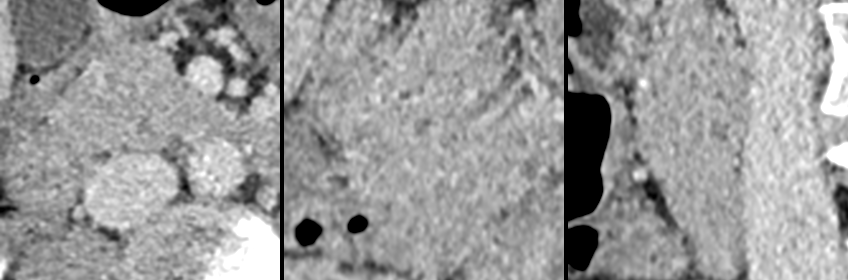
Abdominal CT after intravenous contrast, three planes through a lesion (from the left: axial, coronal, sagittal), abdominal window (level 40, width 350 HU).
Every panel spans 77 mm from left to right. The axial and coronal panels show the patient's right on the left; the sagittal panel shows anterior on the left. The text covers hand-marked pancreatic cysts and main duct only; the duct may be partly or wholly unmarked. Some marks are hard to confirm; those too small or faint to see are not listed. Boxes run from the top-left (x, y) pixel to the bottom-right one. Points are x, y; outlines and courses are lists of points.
The three planes cross in a pancreatic cyst. On these planes it measures about 4 mm transverse, 5 mm anteroposterior and 6 mm craniocaudal. Cyst on the axial panel: (142, 128). Cyst on the coronal panel: (414, 118) to (428, 134). Position of the cyst on the sagittal panel: (711, 120) to (727, 141).